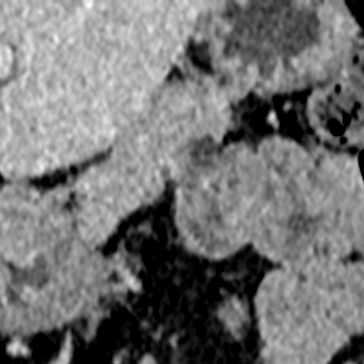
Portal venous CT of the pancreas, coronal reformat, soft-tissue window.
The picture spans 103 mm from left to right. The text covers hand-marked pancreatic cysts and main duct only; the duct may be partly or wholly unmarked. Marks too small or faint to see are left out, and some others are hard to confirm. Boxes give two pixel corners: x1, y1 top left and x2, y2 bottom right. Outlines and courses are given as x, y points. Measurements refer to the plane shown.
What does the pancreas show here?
Pancreatic cystic lesion, about 11 by 9 mm in this plane. Outline of the cyst: 201,136 209,136 223,145 222,153 213,157 213,164 209,168 195,165 191,161 187,151 186,146 189,140 193,137.